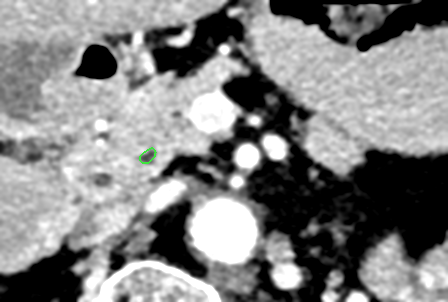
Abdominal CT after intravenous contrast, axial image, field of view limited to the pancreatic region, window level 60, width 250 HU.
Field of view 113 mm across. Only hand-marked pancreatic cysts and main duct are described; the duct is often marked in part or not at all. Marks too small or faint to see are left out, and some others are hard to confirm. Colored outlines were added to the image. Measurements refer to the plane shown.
The structure outlined in green is the main pancreatic duct. No pancreatic cyst is seen on this slice. The main pancreatic duct is cut across, about 3 mm in caliber.